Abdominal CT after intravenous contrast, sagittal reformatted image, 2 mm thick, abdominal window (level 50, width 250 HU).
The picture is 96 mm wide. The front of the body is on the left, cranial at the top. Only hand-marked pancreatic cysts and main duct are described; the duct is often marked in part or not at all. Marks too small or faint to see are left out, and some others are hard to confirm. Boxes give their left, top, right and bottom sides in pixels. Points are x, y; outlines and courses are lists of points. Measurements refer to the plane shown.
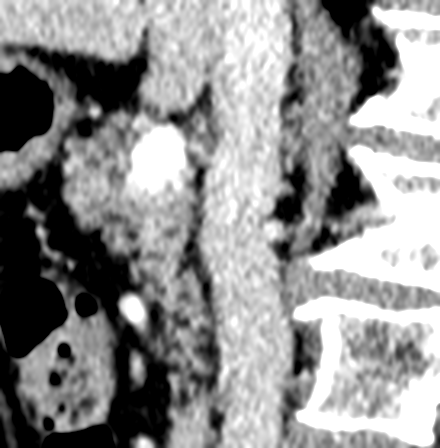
{"cysts": "No pancreatic cyst is seen on this plane.", "main duct": "The main pancreatic duct is cut across, about 3 mm wide.", "position": "Position of the main duct: (115, 176).", "impression": "Main duct up to about 3 mm wide where seen."}